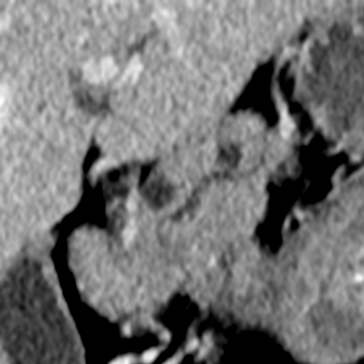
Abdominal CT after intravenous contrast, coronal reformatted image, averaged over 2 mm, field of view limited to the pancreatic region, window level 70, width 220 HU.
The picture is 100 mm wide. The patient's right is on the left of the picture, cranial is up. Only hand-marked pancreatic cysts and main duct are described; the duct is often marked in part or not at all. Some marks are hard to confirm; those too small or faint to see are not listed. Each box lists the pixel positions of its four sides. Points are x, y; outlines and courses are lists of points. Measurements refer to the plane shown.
Two pancreatic cysts are seen on this plane. From left to right on the picture: The first is about 10 x 9 mm. The second is about 8 x 7 mm. The first measures about 5 HU, against about 75 HU in the tissue around it. The attenuation of the second is about 15 HU. The second lies less than 1 mm from the main pancreatic duct on this image. The main duct can be followed for about 20 mm on this plane, about 3 mm wide. First cyst: left=143, top=175, right=174, bottom=209. Position of the second cyst: left=216, top=143, right=241, bottom=170. Course of the main duct: (178, 214) (197, 190) (227, 176).